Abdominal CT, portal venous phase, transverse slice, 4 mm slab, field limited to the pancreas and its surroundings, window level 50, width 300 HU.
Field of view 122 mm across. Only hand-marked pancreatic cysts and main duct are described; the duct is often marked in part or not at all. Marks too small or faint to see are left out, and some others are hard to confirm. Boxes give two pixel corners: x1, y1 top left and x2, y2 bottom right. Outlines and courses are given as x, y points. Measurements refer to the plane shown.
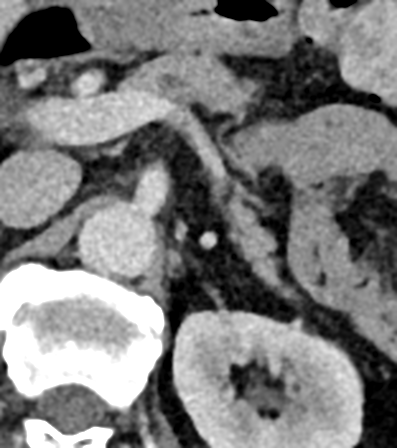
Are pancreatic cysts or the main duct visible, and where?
This slice does not pass through a cyst. The main duct crosses this plane, about 4 mm wide. Main duct: (167, 81).